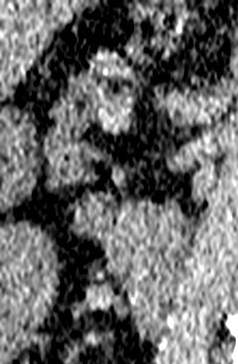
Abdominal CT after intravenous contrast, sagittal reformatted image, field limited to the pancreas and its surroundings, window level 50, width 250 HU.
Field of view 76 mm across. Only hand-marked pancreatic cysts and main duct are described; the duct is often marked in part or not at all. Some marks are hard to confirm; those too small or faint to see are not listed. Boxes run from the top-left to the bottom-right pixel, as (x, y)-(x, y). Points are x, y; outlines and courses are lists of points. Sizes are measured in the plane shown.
{"cysts": "A cystic lesion is seen in the pancreas; it measures about 6 by 4 mm here.", "position": "Cyst at (74, 97)-(86, 114).", "impression": "Cystic lesion in the pancreas."}